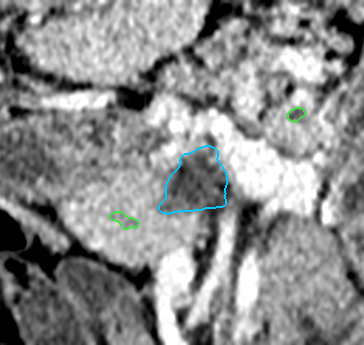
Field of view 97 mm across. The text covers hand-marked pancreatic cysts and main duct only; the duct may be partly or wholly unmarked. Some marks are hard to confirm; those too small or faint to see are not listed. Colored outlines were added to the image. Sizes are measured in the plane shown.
Contrast-enhanced CT of the pancreas, coronal reconstruction, 2 mm slab, abdominal window (level 60, width 250 HU).
Description: The blue outline marks a pancreatic cyst. The green outline marks the main pancreatic duct. There is a pancreatic cystic lesion, measuring about 22 by 16 mm on this plane. It measures about 20 HU. It lies about 7 mm from the main duct. The main duct is cut in two separate segments on this plane, about 2 mm wide.
Conclusion: Pancreatic cystic lesion. Main duct up to about 2 mm wide where seen.